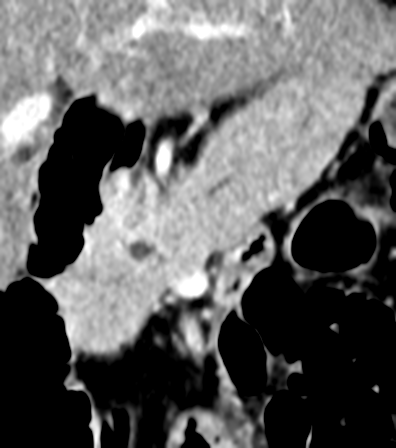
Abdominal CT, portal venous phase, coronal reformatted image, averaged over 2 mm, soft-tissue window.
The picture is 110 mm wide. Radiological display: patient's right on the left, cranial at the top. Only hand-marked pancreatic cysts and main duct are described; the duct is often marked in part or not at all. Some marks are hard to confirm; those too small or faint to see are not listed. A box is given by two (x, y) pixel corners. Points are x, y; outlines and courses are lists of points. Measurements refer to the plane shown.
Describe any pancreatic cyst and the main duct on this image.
Pancreatic cyst, about 6 by 5 mm in this plane. The main duct is cut in two separate segments on this plane, about 3 mm in diameter. Position of the cyst: (129, 241)-(151, 258). Course of the first duct segment: (210, 192) (225, 180). Position of the second duct segment: (305, 122).